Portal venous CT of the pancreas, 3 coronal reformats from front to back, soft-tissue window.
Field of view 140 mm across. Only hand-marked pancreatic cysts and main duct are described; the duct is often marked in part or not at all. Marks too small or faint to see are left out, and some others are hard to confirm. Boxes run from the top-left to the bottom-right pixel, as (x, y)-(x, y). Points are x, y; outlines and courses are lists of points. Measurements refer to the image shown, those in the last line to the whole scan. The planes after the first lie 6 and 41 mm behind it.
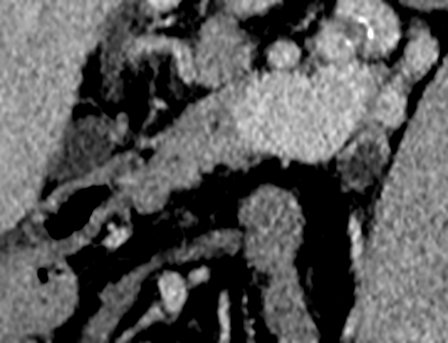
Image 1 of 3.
A cyst is seen in the pancreas; it measures about 14 x 12 mm here. The main duct crosses this plane, about 3 mm in diameter. Cyst at (339, 140)-(382, 180). Main duct at (215, 125).
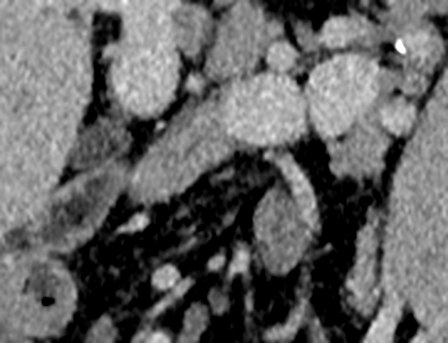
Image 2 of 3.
The main pancreatic duct is cut across, about 3 mm in caliber. Position of the main duct: (191, 148).
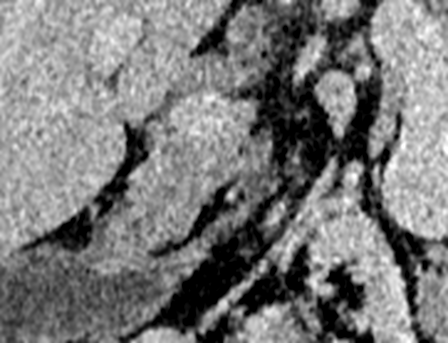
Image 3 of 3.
Pancreatic cyst, about 4 mm in this plane. Cyst: (136, 224).
IMPRESSION: Two pancreatic cysts; the largest measures up to 16 mm.